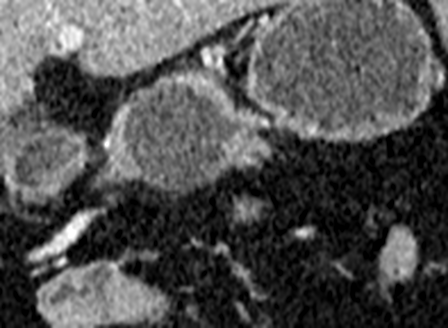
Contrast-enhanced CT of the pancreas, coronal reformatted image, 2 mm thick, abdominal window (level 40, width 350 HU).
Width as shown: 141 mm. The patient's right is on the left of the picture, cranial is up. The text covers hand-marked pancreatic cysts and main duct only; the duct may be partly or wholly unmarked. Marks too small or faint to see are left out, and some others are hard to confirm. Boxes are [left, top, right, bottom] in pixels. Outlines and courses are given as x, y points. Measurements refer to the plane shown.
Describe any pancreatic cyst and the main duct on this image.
A cystic lesion is seen in the pancreas; it measures about 3.6 x 3.4 cm here. It measures about 5 HU. Cyst at [124, 85, 237, 192].